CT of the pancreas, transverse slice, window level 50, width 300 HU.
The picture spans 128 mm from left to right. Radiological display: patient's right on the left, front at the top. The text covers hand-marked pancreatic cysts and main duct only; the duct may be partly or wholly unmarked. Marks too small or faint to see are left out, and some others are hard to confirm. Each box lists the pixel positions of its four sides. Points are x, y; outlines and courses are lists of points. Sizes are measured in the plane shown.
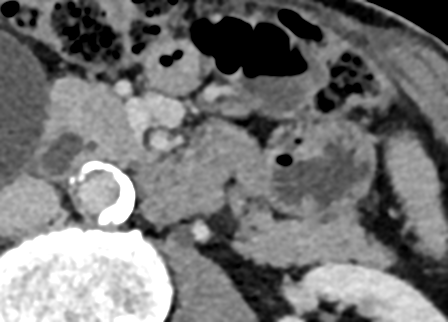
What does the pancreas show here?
This slice does not pass through a cyst. The main pancreatic duct is cut across, about 3 mm wide. Main duct at (91, 146).